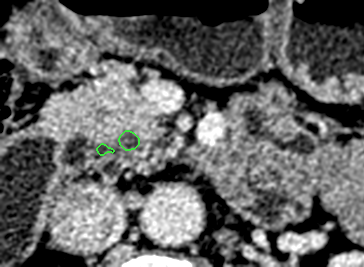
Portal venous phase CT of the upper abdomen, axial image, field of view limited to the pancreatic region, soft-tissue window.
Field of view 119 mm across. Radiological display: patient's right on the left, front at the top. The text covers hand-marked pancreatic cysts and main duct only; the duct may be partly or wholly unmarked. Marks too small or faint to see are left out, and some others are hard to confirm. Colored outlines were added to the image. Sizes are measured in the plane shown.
On this image: The structure outlined in green is a cystic lesion of the pancreas. One pancreatic cyst appears as two separate parts on this slice. They are listed from left to right on the picture. The first measures about 5 mm. The second is about 6 mm.
Impression: Cyst in the pancreas.